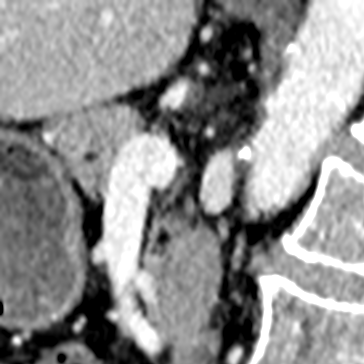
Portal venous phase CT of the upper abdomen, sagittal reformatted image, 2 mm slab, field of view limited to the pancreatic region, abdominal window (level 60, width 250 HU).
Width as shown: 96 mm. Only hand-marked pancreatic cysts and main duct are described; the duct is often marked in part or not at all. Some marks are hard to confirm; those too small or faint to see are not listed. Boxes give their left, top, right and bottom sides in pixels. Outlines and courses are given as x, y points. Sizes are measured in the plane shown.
{"cysts": "Pancreatic cyst, about 3 mm in this plane.", "position": "Cyst at (90, 157).", "impression": "Cyst in the pancreas."}